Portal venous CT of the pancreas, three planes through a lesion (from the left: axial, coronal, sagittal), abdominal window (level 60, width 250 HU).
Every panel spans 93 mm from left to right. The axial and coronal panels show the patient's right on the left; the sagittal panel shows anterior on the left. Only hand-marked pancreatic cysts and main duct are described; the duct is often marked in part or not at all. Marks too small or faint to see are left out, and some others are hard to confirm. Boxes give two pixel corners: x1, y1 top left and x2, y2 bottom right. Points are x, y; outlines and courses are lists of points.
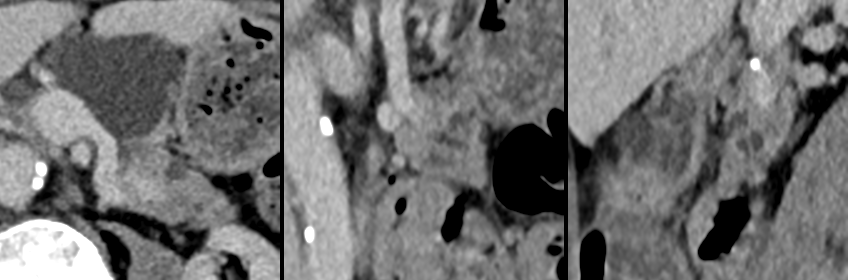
Pancreatic cyst, seen in three planes. Dimensions on these planes: 6 (transverse) x 6 (AP) x 6 (craniocaudal) mm. The panels also cut three other cysts. The main pancreatic duct is visible on the axial, coronal and sagittal panels, about 4 mm wide. At its closest the lesion is about 3 mm from the main duct. Position of the cyst on the axial panel: x1=167 y1=162 x2=182 y2=178. Cyst on the coronal panel at x1=450 y1=114 x2=467 y2=127. Cyst on the sagittal panel at x1=730 y1=113 x2=746 y2=129.